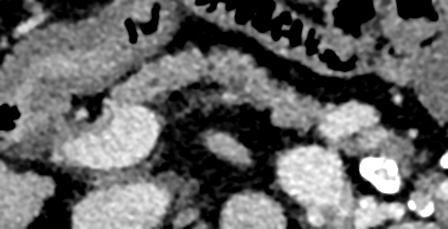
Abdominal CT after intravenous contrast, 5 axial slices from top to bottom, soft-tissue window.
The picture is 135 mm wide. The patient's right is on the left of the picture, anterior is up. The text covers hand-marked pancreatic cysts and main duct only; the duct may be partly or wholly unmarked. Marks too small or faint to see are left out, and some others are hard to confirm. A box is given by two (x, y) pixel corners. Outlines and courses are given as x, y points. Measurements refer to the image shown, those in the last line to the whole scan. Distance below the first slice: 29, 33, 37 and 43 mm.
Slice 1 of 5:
There is a pancreatic cystic lesion, measuring about 3 mm on this slice. Cyst: (155, 81).
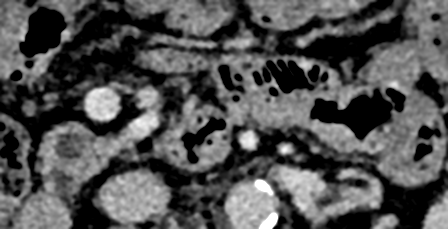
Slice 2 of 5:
There is a pancreatic cystic lesion, measuring about 9 by 8 mm on this slice. Position of the cyst: (55, 133)-(83, 158).
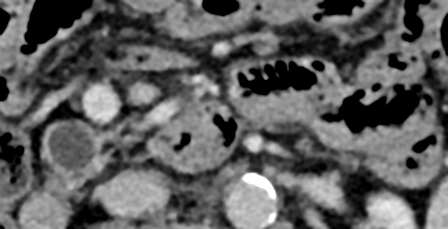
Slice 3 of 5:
A cystic lesion is seen in the pancreas; it measures about 15 by 13 mm here. Its attenuation is about 5 HU. Position of the cyst: (49, 124)-(94, 170).
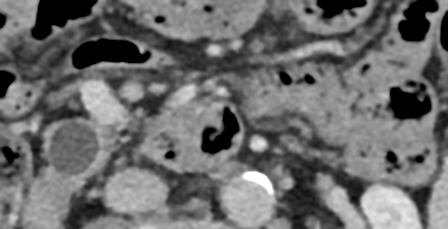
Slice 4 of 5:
A cystic lesion is seen in the pancreas; it measures about 17 x 15 mm here. Cyst: (48, 121)-(99, 176).
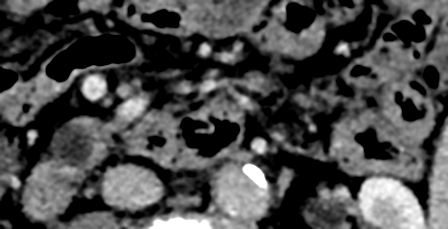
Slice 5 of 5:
This slice shows a cystic lesion in the pancreas, about 14 by 12 mm. Position of the cyst: (54, 124)-(94, 167).
Summary: Two cystic lesions of the pancreas, the largest 20 mm.